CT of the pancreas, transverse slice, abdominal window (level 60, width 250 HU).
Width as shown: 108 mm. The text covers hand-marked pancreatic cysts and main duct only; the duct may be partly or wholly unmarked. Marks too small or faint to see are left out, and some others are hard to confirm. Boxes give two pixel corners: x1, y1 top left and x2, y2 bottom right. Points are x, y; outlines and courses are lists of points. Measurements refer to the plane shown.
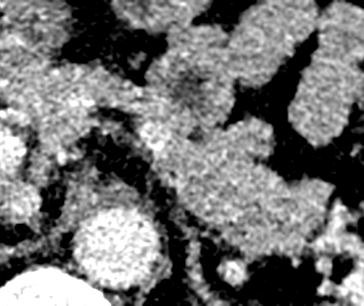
Findings: Pancreatic cystic lesion, about 5 mm in this plane. Position of the cyst: x1=188 y1=126 x2=202 y2=142.
Summary: Pancreatic cystic lesion, up to 5 mm.